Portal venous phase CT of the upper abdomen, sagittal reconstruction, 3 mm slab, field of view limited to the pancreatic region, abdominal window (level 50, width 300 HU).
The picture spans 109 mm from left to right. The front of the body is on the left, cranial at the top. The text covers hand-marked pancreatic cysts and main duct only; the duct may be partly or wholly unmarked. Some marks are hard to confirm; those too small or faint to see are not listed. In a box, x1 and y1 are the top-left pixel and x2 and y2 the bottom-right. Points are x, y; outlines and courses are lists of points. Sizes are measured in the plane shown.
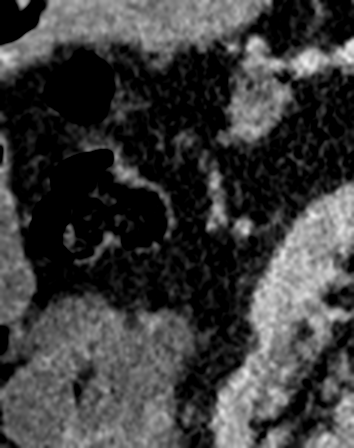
- Cysts: There is a pancreatic cyst, measuring about 14 x 11 mm on this plane.
- Measurements: It measures about 5 HU.
- Position: The edge of the cyst runs through 246,68 258,69 264,72 266,78 262,86 265,89 271,89 273,91 271,99 255,105 249,105 244,101 237,90 237,83 234,75 236,72.
- Impression: Pancreatic cyst.